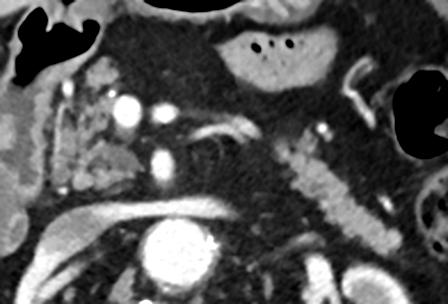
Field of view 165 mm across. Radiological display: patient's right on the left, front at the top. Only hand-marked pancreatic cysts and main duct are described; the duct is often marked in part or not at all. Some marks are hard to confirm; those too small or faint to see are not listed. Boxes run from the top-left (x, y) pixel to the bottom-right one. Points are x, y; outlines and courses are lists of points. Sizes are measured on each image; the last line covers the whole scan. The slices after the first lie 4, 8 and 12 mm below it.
CT of the pancreas, 4 axial slices from top to bottom, soft-tissue window.
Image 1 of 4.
This slice shows a cyst in the pancreas, about 11 by 7 mm. Position of the cyst: (109, 149) to (136, 171).
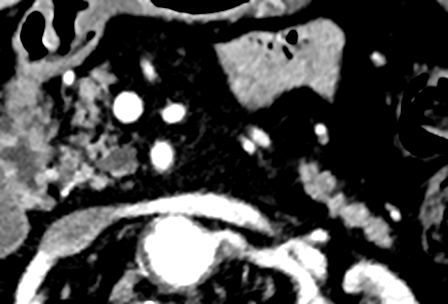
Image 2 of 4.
This slice shows a cyst in the pancreas, about 14 by 8 mm. Its attenuation is about 15 HU. Cyst at (99, 145) to (134, 169).
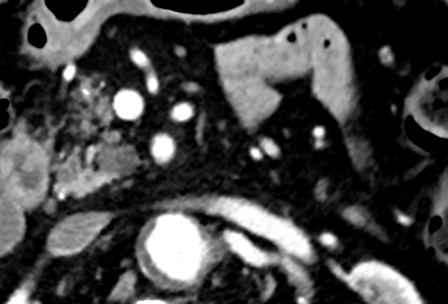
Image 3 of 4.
A cyst is seen in the pancreas; it measures about 14 by 10 mm here. Position of the cyst: (101, 147) to (136, 173).
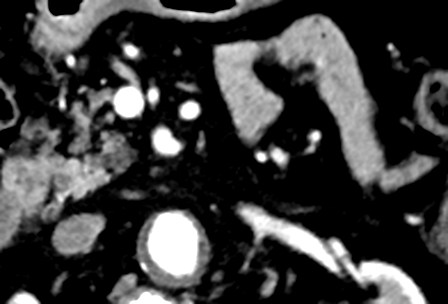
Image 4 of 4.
A cyst is seen in the pancreas; it measures about 10 x 7 mm here. Cyst: (104, 150) to (129, 168).
IMPRESSION: Pancreatic cyst, up to 21 mm.